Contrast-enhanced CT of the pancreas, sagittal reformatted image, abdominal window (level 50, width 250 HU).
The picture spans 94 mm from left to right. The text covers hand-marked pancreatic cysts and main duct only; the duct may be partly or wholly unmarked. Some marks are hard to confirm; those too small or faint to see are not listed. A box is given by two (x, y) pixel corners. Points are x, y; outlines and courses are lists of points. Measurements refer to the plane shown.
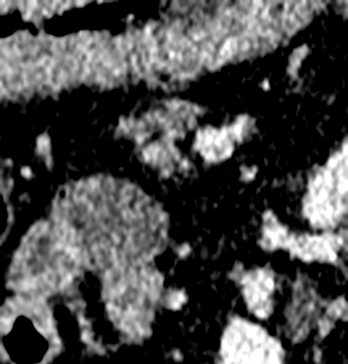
Findings: Pancreatic cystic lesion, about 4 mm in this plane. Cyst: (153, 134).
Summary: 4 mm cystic lesion in the pancreas.